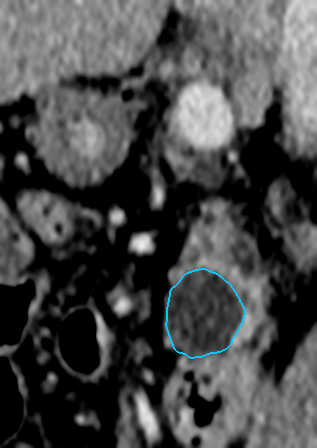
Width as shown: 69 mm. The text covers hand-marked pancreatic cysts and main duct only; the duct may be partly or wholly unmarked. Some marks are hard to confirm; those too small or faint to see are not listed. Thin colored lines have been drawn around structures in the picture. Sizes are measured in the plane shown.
Abdominal CT, portal venous phase, sagittal reformatted image, 2 mm slab, soft-tissue window.
Findings: The blue outline marks a pancreatic cyst. A cyst is seen in the pancreas; it measures about 19 by 16 mm here. Its attenuation is about 5 HU.
IMPRESSION: Pancreatic cyst, up to 19 mm.